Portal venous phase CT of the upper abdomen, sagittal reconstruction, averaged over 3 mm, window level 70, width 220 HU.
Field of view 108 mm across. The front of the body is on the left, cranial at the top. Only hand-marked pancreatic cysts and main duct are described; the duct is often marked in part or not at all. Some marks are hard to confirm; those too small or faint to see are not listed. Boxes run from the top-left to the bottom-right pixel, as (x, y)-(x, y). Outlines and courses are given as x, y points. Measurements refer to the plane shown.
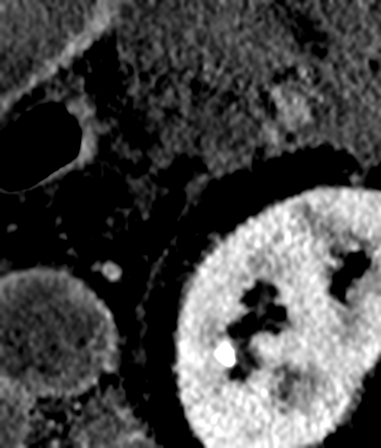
Findings: This plane does not pass through a cyst. The main pancreatic duct is cut across, about 6 mm wide. Main duct: (225, 157).
IMPRESSION: Main pancreatic duct up to about 6 mm in this view.